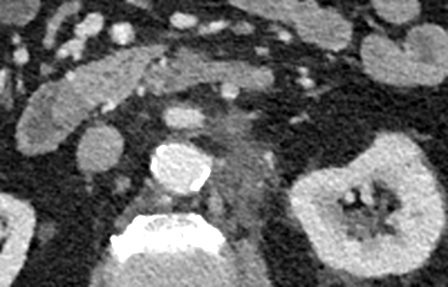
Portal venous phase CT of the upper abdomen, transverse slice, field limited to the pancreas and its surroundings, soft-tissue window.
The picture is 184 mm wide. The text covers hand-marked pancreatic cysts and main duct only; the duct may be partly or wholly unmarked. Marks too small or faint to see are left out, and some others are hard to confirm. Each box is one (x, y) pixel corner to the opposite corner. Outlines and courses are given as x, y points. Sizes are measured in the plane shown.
On this image: Pancreatic cyst, about 5 mm in this plane. Cyst at (103, 71) to (114, 78).
Conclusion: Pancreatic cyst.